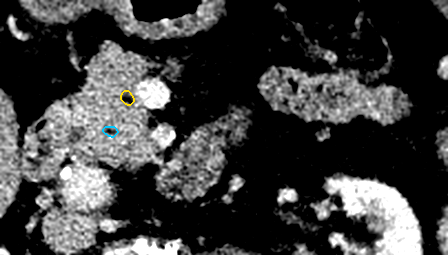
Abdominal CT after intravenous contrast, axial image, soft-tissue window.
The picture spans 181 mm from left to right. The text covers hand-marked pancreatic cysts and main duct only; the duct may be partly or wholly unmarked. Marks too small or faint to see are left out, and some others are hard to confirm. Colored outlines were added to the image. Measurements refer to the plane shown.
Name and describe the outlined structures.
The structure outlined in yellow is a cystic lesion of the pancreas. The structure outlined in blue is the main pancreatic duct. There is a pancreatic cyst, measuring about 6 by 4 mm on this slice. The main pancreatic duct is cut across, about 4 mm wide.